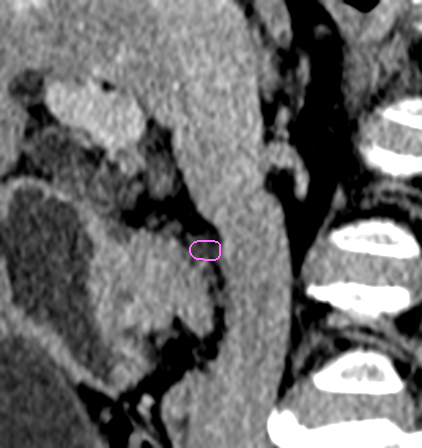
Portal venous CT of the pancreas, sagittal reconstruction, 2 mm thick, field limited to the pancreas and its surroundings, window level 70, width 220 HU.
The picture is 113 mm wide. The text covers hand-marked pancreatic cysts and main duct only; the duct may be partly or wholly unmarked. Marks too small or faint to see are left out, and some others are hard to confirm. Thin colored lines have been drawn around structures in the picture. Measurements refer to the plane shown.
Findings: The structure outlined in pink is a cystic lesion of the pancreas. A cystic lesion is seen in the pancreas; it measures about 8 by 5 mm here.
Summary: Cystic lesion in the pancreas.